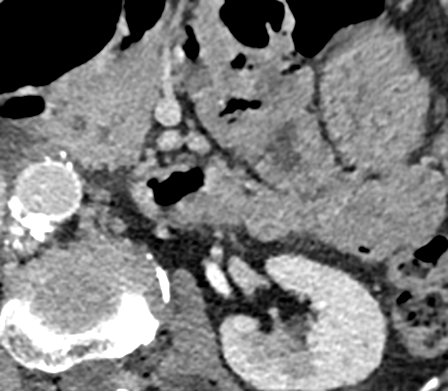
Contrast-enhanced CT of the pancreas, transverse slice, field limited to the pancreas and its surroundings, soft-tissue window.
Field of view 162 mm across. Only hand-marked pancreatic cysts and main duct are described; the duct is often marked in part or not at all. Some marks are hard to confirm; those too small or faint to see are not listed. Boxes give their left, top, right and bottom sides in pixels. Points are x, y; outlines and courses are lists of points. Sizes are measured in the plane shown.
The main duct crosses this plane, about 4 mm wide. Main duct: (103, 132).